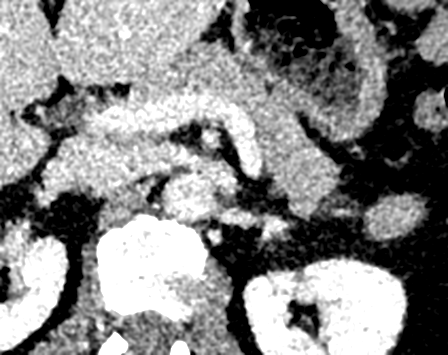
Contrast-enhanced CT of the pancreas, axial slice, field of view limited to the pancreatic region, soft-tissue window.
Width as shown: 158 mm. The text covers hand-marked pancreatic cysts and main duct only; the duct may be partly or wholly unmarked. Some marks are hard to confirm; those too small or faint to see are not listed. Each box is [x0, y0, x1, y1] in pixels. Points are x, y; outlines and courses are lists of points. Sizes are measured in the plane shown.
- Main duct: The main duct crosses this plane, about 3 mm in diameter.
- Position: Position of the main duct: (184, 84).
- Impression: Main pancreatic duct up to about 3 mm in this view.